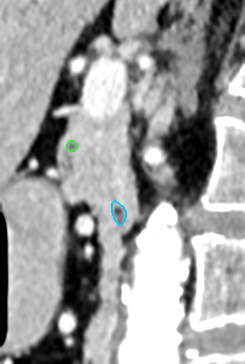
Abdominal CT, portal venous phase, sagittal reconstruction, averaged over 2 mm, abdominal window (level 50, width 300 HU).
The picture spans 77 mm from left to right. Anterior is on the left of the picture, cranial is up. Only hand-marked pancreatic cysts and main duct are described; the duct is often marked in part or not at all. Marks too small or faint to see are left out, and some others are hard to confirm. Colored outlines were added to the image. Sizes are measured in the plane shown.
The blue outline marks a pancreatic cyst. The green outline marks the main pancreatic duct. There is a pancreatic cyst, measuring about 7 by 4 mm on this plane. The main pancreatic duct is cut across, about 2 mm in caliber.